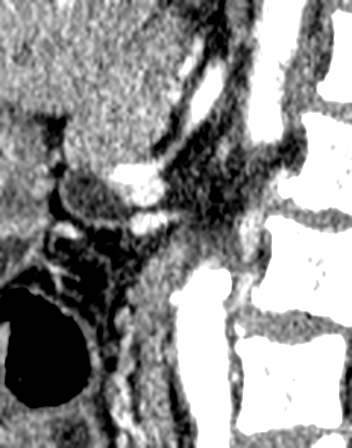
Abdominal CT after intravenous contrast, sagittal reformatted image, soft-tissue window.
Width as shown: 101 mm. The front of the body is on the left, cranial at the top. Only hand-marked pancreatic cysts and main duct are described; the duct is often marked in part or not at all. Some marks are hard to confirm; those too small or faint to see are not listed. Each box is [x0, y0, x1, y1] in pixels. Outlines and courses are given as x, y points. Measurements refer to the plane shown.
{"cysts": "A cystic lesion is seen in the pancreas; it measures about 2.2 x 1.2 cm here.", "measurements": "Its attenuation is about 15 HU.", "position": "The edge of the cyst runs through 79,168 92,172 101,179 134,212 122,219 88,220 73,208 65,188 65,183 70,173.", "impression": "Pancreatic cystic lesion, up to 22 mm."}